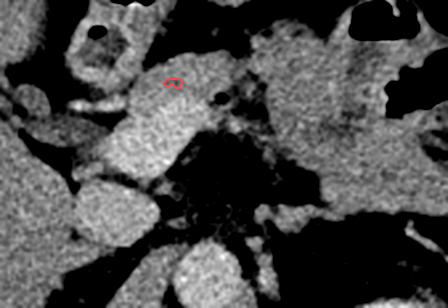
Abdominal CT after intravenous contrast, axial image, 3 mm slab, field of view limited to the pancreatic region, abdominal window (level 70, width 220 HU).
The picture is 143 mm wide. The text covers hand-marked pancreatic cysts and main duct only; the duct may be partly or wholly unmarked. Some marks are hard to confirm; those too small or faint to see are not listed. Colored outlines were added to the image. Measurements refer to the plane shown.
On this image: The red outline marks the main pancreatic duct. No pancreatic cyst is seen on this slice. The main pancreatic duct is cut across, about 2 mm wide.
Summary: Main pancreatic duct up to about 2 mm in this view.